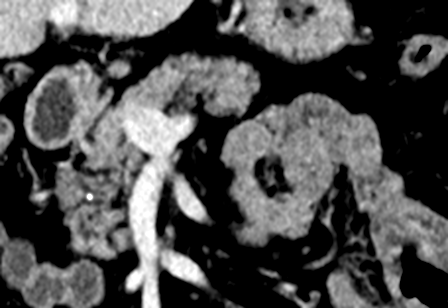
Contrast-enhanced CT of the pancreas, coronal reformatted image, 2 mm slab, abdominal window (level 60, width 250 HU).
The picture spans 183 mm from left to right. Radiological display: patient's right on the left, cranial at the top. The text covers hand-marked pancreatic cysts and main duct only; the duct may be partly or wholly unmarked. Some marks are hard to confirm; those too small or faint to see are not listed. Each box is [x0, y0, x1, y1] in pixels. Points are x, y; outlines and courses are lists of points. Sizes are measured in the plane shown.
{"main duct": "The main duct is cut in two separate segments on this plane, about 4 mm wide.", "position": "First duct segment at (121, 135). The second duct segment runs through 191,72 211,71.", "impression": "Main pancreatic duct up to about 4 mm in this view."}